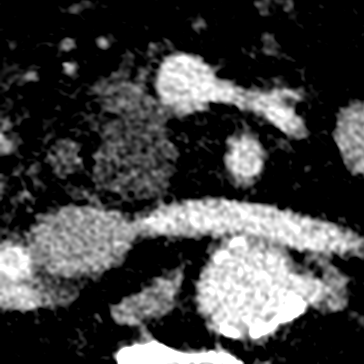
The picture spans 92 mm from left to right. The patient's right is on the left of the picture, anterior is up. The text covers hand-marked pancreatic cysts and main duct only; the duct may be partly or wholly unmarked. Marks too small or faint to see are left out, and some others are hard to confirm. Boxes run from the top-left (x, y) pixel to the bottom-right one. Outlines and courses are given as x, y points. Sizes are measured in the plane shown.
Contrast-enhanced CT of the pancreas, axial slice, averaged over 3 mm, soft-tissue window.
FINDINGS: A cystic lesion is seen in the pancreas; it measures about 20 by 19 mm here. It measures about 0 HU. Cyst: (96, 125) to (173, 197).
Conclusion: Cystic lesion in the pancreas.